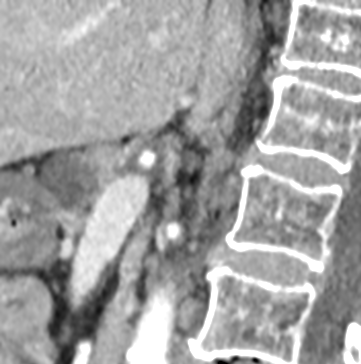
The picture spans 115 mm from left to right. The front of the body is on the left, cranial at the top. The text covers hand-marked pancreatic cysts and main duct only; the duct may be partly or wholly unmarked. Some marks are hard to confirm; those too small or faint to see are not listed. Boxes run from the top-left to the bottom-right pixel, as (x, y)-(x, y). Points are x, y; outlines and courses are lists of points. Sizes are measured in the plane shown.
CT of the pancreas, sagittal reformatted image, 2 mm thick, field of view limited to the pancreatic region, abdominal window (level 40, width 350 HU).
Findings: There is a pancreatic cystic lesion, measuring about 19 x 16 mm on this plane. It measures about 20 HU, against about 75 HU in the tissue around it. Cyst: (42, 151)-(93, 208).
IMPRESSION: Cystic lesion in the pancreas.